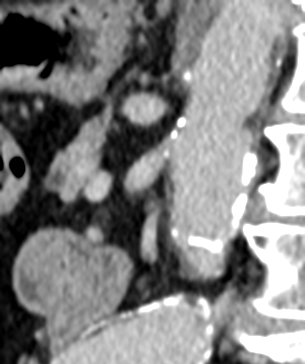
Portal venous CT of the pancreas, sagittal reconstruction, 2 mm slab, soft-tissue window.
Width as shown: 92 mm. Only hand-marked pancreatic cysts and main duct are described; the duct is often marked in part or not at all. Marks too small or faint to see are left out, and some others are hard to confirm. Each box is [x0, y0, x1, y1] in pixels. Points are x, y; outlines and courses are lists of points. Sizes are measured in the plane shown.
Pancreatic cystic lesion, about 8 by 6 mm in this plane. Cyst at [46, 168, 65, 191].